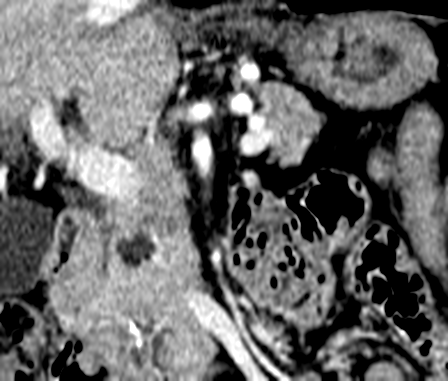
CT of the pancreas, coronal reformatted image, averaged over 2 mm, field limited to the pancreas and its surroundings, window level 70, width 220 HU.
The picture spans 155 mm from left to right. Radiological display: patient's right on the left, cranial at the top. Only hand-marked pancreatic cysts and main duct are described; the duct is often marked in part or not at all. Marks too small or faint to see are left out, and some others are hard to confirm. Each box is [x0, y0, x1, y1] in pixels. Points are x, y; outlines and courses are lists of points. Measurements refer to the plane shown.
There is a pancreatic cyst, measuring about 13 by 11 mm on this plane. Its attenuation is about 15 HU; the surrounding tissue measures about 105 HU. Cyst at [119, 233, 153, 268].